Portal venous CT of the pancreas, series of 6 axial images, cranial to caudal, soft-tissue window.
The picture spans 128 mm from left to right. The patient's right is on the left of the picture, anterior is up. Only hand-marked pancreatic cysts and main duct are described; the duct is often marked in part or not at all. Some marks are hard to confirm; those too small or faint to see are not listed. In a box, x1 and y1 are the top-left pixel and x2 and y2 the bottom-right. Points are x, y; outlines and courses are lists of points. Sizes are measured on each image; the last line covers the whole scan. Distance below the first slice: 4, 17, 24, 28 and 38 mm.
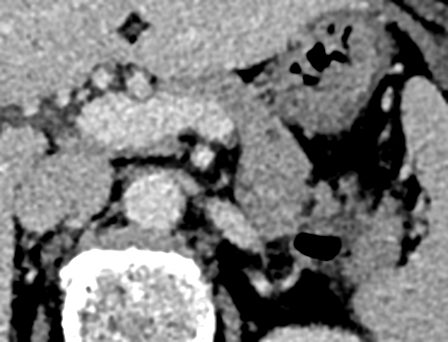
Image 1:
A cyst is seen in the pancreas; it measures about 3 mm here. Cyst at (271, 133).
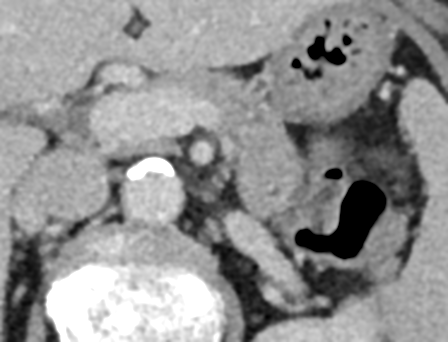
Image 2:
The main duct is cut in two separate segments on this slice, about 2 mm wide. First duct segment at (245, 107). Second duct segment: (258, 117).
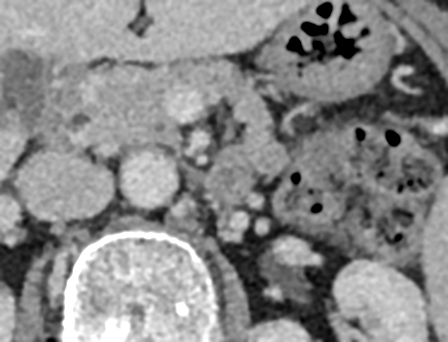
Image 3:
This slice shows a cyst in the pancreas, about 3 mm. Position of the cyst: (159, 127).
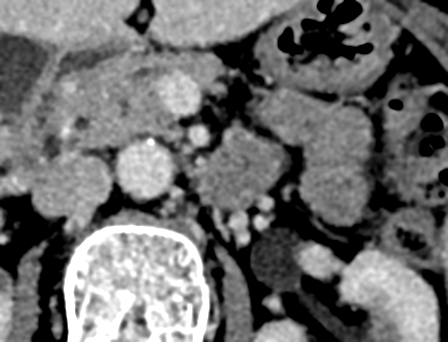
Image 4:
No pancreatic cyst is seen on this slice. The main pancreatic duct meets this plane in two places, about 3 mm in diameter. First duct segment at (124, 104). Course of the second duct segment: 136,75 154,70.
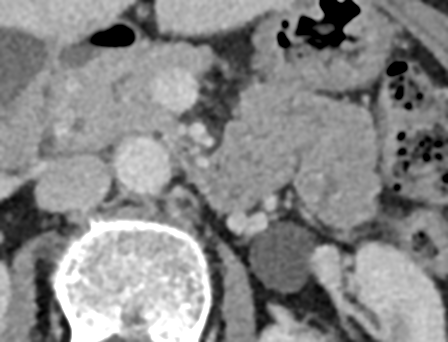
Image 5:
No pancreatic cyst is seen on this slice. The main duct can be followed for about 9 mm on this slice, about 3 mm in diameter. The main duct runs through 116,97 123,78.
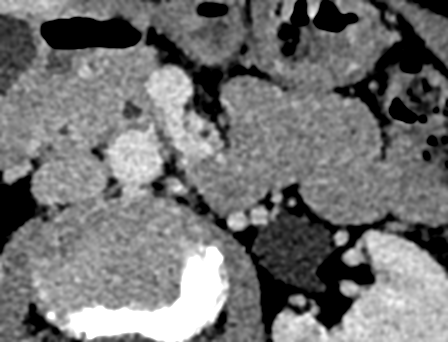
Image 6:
A cyst is seen in the pancreas; it measures about 6 by 5 mm here. Position of the cyst: x1=123 y1=102 x2=141 y2=117.
Conclusion: Three pancreatic cysts; the largest measures up to 10 mm. The main duct measures up to about 3 mm.